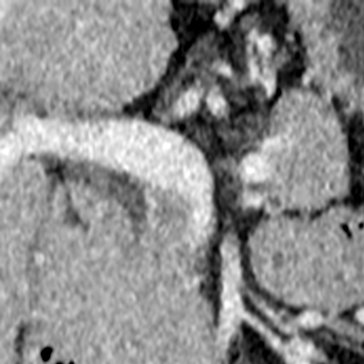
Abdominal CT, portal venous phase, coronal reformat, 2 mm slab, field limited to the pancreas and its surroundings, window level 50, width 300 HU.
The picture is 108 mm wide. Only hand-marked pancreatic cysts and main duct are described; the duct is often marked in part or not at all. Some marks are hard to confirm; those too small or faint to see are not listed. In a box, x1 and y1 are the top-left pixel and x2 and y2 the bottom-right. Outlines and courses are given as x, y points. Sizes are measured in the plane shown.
There is a pancreatic cyst, measuring about 4 mm on this plane. Position of the cyst: (164, 210).